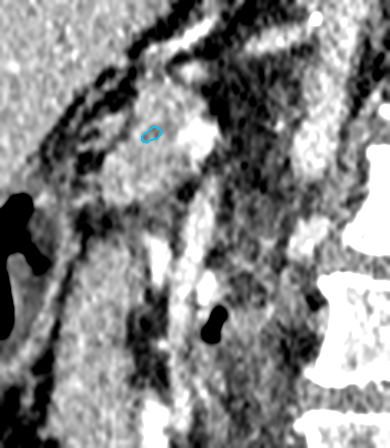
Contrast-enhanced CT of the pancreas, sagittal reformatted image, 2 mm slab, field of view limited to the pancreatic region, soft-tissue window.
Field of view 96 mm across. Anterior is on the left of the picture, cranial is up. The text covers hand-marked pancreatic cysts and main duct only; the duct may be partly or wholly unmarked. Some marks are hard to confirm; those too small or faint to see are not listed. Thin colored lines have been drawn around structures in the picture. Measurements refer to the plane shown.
- Outlines: The blue outline marks the main pancreatic duct.
- Cysts: No pancreatic cyst is seen on this plane.
- Main duct: The main duct crosses this plane, about 3 mm in diameter.
- Impression: Main duct up to about 3 mm wide where seen.